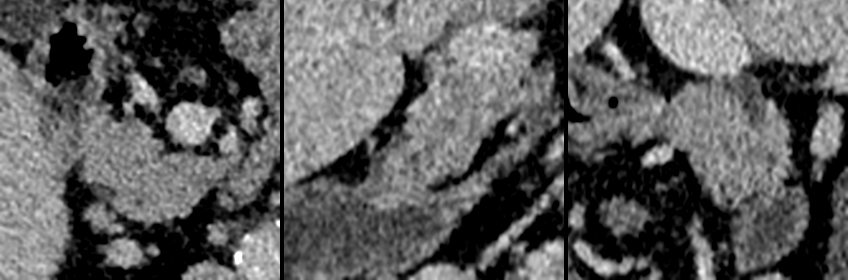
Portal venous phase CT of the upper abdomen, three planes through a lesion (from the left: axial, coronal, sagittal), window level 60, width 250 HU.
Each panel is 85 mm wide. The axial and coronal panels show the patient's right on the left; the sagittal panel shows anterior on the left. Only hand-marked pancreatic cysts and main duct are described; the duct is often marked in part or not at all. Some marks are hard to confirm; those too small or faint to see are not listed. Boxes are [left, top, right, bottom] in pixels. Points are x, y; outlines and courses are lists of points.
Findings: The three planes cross in a pancreatic cyst. Here it spans about 3 mm from side to side, 3 mm from front to back and 4 mm from top to bottom. Cyst on the axial panel: (140, 202). Position of the cyst on the coronal panel: (415, 159). Position of the cyst on the sagittal panel: (770, 158).
IMPRESSION: 4 mm cyst in the pancreas.